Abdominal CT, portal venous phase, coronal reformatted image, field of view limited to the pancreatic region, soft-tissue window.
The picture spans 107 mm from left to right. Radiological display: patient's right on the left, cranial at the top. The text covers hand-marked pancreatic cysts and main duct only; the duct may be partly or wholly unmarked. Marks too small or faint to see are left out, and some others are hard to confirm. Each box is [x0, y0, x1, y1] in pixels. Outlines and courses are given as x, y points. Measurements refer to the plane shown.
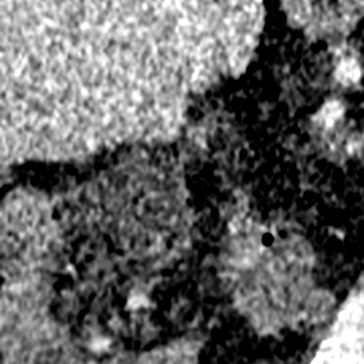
- Cysts: There is a pancreatic cyst, measuring about 35 by 26 mm on this plane.
- Measurements: Its attenuation is about 0 HU.
- Position: Cyst at [70, 159, 185, 248].
- Impression: Cyst in the pancreas.